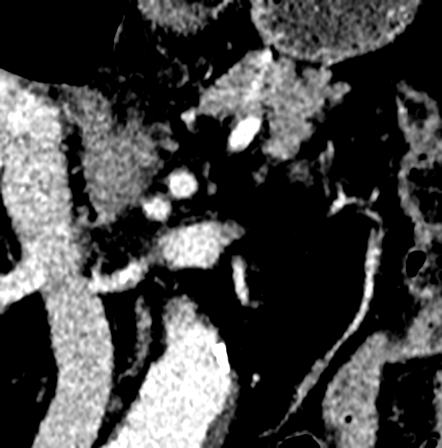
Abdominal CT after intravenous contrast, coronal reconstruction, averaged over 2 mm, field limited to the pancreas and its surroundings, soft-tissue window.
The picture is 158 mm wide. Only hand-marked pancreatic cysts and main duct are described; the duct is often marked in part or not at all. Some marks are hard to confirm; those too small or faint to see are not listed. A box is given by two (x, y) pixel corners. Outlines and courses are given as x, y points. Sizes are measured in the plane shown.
This plane does not pass through a cyst. The main pancreatic duct is cut across, about 2 mm in diameter. Position of the main duct: (293, 97).